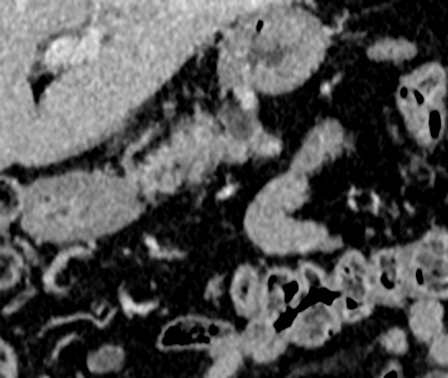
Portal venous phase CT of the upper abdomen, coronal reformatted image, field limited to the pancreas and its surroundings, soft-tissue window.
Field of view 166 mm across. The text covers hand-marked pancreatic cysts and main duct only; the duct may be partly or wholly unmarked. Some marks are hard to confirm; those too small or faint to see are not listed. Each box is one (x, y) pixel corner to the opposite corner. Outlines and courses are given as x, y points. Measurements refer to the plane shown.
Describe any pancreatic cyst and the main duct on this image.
Pancreatic cyst, about 12 by 9 mm in this plane. It measures about 5 HU. Outline of the cyst: 234,108 242,109 249,117 251,122 247,136 242,139 236,138 233,132 226,125 226,118 230,111.